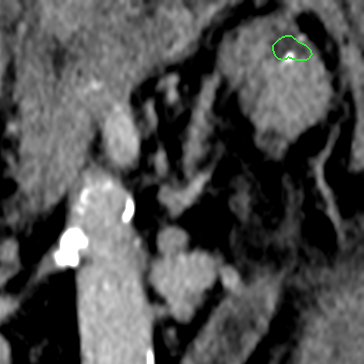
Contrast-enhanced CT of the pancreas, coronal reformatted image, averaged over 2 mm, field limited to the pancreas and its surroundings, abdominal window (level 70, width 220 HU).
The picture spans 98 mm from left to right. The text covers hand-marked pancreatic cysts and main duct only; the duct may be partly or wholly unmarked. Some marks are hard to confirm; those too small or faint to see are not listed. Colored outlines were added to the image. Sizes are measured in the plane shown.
FINDINGS: The green outline marks a pancreatic cyst. This plane shows a cyst in the pancreas, about 10 by 6 mm.
Conclusion: Cyst in the pancreas.